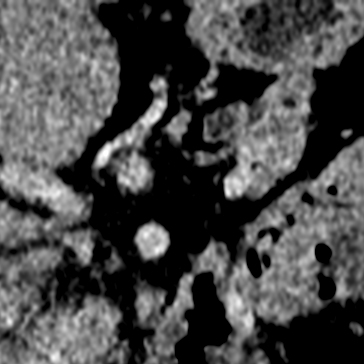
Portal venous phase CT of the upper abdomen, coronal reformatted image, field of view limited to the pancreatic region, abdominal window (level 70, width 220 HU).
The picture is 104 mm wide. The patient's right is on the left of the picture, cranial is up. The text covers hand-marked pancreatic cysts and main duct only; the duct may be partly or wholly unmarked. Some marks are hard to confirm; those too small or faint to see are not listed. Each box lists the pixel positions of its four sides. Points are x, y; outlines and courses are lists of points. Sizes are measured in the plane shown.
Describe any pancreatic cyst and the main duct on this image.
This plane shows two cysts in the pancreas. They are listed from left to right on the picture. The first is about 10 by 9 mm. The second is about 4 mm. The first measures about 10 HU. Position of the first cyst: left=207, top=111, right=235, bottom=141. Second cyst at (289, 102).